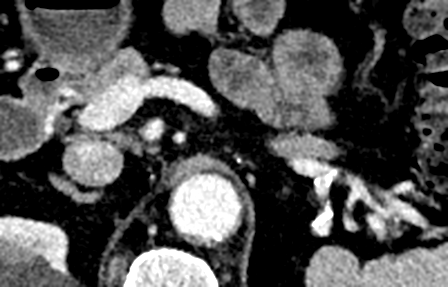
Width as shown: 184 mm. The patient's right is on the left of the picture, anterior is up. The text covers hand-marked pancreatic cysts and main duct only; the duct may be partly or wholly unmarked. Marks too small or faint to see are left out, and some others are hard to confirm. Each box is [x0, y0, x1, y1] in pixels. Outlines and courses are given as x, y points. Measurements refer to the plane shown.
CT of the pancreas, axial slice, averaged over 3 mm, field of view limited to the pancreatic region, abdominal window (level 50, width 250 HU).
{"cysts": "No pancreatic cyst is seen on this slice.", "main duct": "The main pancreatic duct is cut across, about 3 mm wide.", "position": "Main duct: (121, 70).", "impression": "Main duct up to about 3 mm wide where seen."}